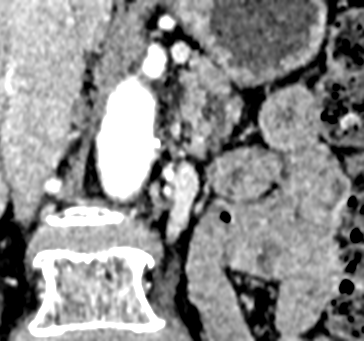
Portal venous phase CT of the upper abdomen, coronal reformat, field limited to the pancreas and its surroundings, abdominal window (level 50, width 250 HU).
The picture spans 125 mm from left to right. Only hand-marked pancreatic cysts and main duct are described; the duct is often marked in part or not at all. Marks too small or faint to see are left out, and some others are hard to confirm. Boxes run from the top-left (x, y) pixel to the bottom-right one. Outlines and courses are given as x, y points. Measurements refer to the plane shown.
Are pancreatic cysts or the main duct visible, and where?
Pancreatic cyst, about 7 by 4 mm in this plane. It comes within 1 mm of the main duct here. The main duct crosses this plane, about 3 mm in diameter. Cyst: (204, 107) to (224, 119). Position of the main duct: (206, 118).